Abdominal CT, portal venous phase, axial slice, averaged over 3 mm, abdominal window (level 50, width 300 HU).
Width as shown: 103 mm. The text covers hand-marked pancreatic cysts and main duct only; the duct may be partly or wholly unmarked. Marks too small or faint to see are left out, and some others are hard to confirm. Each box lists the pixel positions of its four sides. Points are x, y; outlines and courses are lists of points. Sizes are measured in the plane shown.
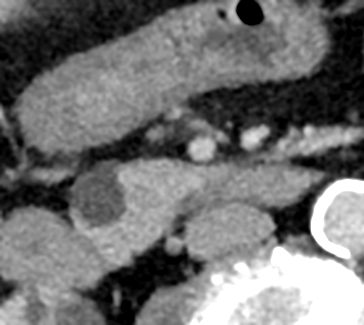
- Cysts: There is a pancreatic cyst, measuring about 19 x 16 mm on this slice.
- Measurements: Its attenuation is about 10 HU.
- Position: Position of the cyst: left=71, top=163, right=125, bottom=226.
- Impression: 19 mm cyst in the pancreas.